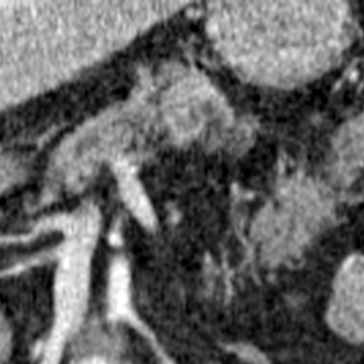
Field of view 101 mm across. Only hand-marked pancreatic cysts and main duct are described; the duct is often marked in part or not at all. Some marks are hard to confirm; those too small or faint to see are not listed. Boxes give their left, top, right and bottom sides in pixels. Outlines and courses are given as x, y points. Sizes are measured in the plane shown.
Abdominal CT, portal venous phase, coronal reconstruction, window level 40, width 350 HU.
There is a pancreatic cystic lesion, measuring about 12 x 6 mm on this plane. It comes within 1 mm of the main duct here. The main pancreatic duct meets this plane in three places, 2 to 4 mm in diameter. Cyst at left=206, top=116, right=245, bottom=146. First duct segment at (84, 144). Course of the second duct segment: (118, 123) (138, 125). Third duct segment at (206, 108).